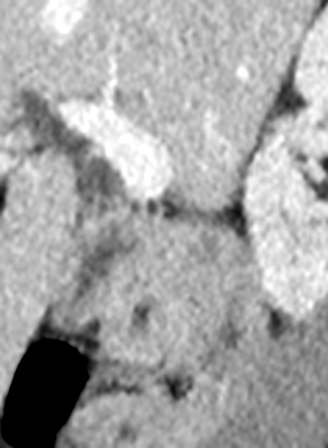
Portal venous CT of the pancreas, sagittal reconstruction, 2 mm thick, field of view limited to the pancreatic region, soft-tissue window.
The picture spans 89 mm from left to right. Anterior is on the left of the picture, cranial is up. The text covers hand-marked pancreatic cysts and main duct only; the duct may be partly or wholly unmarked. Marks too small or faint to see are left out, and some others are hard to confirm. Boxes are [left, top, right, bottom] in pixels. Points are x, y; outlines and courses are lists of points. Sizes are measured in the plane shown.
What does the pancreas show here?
There is a pancreatic cyst, measuring about 10 x 5 mm on this plane. Outline of the cyst: 141,301 145,301 149,306 149,323 145,332 131,334 129,328 133,307.